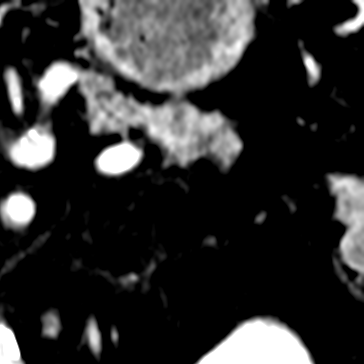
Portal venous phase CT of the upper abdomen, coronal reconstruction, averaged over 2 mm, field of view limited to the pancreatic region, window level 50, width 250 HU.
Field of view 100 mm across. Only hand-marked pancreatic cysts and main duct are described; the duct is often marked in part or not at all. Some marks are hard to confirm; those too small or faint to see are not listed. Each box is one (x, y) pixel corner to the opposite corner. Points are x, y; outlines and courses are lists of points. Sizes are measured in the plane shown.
A cyst is seen in the pancreas; it measures about 6 by 4 mm here. Cyst at (193, 133) to (211, 149).